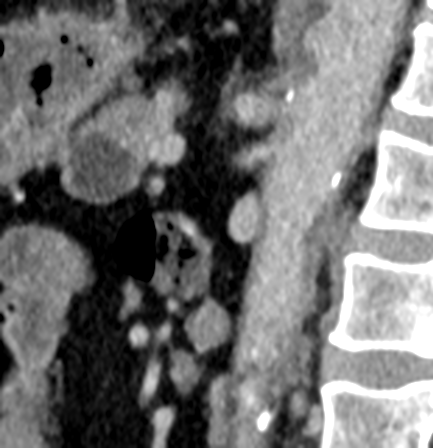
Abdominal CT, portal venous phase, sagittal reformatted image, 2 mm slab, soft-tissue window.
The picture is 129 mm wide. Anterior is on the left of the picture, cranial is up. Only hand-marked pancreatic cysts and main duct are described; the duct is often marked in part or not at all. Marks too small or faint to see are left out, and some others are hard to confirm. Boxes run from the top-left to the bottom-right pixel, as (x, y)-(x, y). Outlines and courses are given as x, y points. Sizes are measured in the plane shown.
Findings: Pancreatic cyst, about 24 by 19 mm in this plane. It measures about 5 HU. Position of the cyst: (66, 135)-(135, 203).
Conclusion: Cyst in the pancreas.